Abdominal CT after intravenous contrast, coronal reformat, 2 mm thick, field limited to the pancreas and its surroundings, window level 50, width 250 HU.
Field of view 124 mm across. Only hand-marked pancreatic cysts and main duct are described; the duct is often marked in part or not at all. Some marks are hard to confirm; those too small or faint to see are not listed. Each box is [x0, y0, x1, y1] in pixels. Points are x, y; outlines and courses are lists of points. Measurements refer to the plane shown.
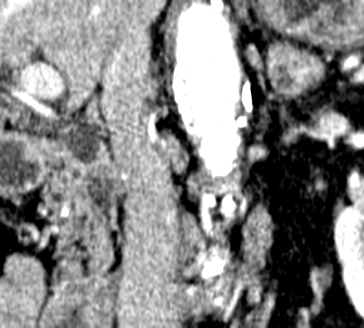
FINDINGS: Pancreatic cystic lesion, about 14 x 10 mm in this plane. It lies about 4 mm from the main duct. The main pancreatic duct is cut across, about 3 mm in caliber. Outline of the cyst: 91,177 107,177 115,181 114,191 118,194 114,203 106,214 99,209 89,195 91,189. Position of the main duct: (76, 174).
Impression: Cystic lesion in the pancreas. Main pancreatic duct up to about 3 mm in this view.